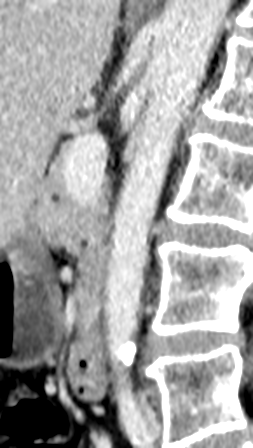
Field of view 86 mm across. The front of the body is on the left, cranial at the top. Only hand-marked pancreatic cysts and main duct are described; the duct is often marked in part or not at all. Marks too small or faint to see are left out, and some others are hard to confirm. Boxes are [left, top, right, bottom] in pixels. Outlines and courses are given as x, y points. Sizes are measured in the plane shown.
Abdominal CT after intravenous contrast, sagittal reformatted image, 2 mm slab, window level 60, width 250 HU.
No pancreatic cyst is seen on this plane. The main duct crosses this plane, about 3 mm in caliber. Position of the main duct: (55, 198).